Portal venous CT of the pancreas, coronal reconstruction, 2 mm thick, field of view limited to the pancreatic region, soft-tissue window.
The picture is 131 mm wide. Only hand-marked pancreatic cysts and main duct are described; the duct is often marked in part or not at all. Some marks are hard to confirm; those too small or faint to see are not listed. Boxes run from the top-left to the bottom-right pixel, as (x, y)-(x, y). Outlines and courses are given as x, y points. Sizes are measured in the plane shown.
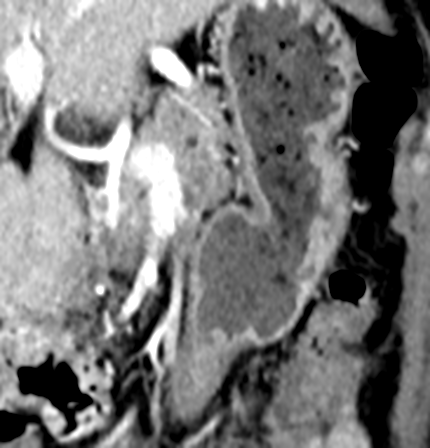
Description: This plane does not pass through a cyst. The main pancreatic duct meets this plane in two places, about 3 mm wide. First duct segment: (142, 193). Second duct segment at (191, 142).
Impression: Main duct up to about 3 mm wide where seen.